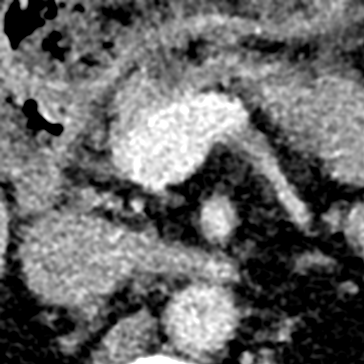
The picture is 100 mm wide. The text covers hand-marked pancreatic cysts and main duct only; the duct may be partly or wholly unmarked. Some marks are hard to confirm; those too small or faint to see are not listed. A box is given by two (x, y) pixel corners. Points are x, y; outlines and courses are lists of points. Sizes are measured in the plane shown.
Portal venous CT of the pancreas, axial image, 3 mm slab, soft-tissue window.
On this image: A cyst is seen in the pancreas; it measures about 10 by 8 mm here. It measures about 20 HU. Outline of the cyst: (157, 55) (162, 55) (175, 64) (179, 74) (178, 81) (175, 84) (168, 85) (162, 81) (156, 81) (151, 77) (150, 67) (153, 58).
Summary: Pancreatic cyst.